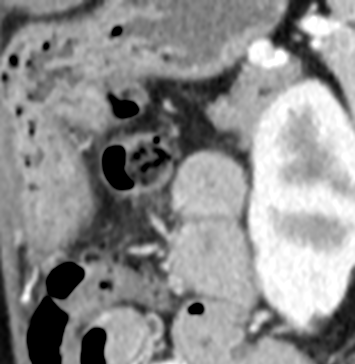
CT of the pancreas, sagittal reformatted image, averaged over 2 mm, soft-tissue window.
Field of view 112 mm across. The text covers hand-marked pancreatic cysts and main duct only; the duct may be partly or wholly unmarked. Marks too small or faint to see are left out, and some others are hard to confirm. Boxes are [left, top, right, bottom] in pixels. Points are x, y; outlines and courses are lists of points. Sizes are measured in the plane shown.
On this image: A cyst is seen in the pancreas; it measures about 4 mm here. Cyst at (264, 90).
Impression: Cyst in the pancreas.